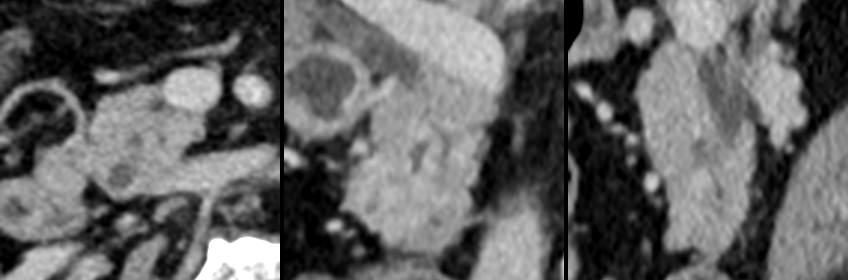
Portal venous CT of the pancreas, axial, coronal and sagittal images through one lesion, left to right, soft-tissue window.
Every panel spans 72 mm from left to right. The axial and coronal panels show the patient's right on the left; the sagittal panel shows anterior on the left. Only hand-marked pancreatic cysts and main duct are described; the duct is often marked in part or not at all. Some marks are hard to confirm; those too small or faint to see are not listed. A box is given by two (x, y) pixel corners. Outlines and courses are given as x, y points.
Pancreatic cyst, seen in three planes. Here it spans about 4 mm from side to side, 3 mm from front to back and 8 mm from top to bottom. The panels also cut one other cyst. The main pancreatic duct is visible on the coronal and sagittal panels, about 3 mm in caliber. At its closest the lesion is about 4 mm from the main duct. Cyst on the axial panel: (135, 138). Position of the cyst on the coronal panel: (411, 141)-(425, 171). Position of the cyst on the sagittal panel: (693, 139)-(704, 166).